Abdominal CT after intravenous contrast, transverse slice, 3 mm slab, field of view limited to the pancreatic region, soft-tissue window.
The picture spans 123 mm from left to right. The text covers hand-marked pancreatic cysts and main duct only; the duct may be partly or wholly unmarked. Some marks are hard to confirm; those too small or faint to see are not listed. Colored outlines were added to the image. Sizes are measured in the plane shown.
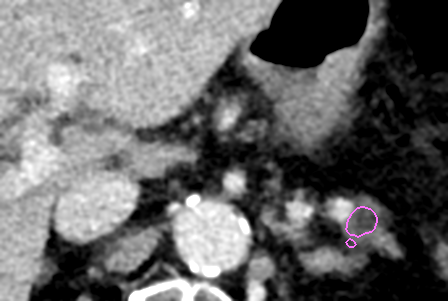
FINDINGS: The structure outlined in pink is a cystic lesion of the pancreas. This slice shows a cystic lesion in the pancreas, about 9 x 7 mm.
IMPRESSION: Pancreatic cystic lesion.